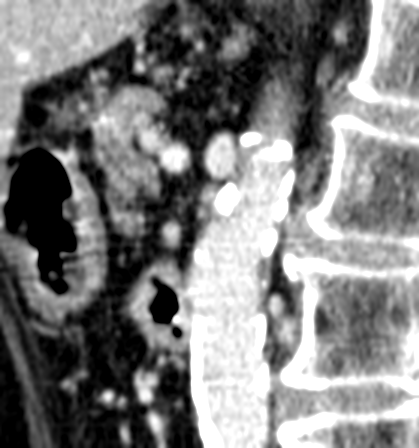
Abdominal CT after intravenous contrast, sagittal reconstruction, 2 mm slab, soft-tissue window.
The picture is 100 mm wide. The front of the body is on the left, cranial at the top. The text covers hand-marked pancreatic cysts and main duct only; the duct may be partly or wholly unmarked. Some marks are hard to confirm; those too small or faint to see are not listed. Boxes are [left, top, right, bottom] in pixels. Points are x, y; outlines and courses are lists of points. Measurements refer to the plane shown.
This plane does not pass through a cyst. The main pancreatic duct is cut across, about 3 mm in diameter. Position of the main duct: (109, 158).